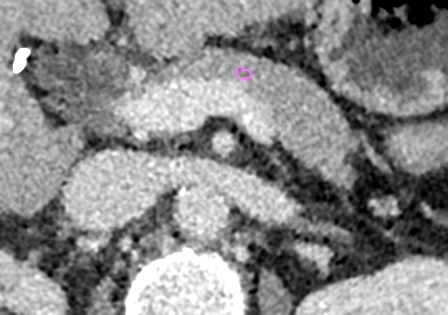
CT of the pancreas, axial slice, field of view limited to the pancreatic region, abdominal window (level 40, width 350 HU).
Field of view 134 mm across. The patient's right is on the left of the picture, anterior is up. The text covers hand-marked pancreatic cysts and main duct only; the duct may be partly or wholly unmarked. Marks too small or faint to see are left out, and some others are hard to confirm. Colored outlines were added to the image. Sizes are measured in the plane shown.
Findings: The structure outlined in pink is the main pancreatic duct. This slice does not pass through a cyst. The main duct crosses this plane, about 2 mm in diameter.
IMPRESSION: Main duct up to about 2 mm wide where seen.